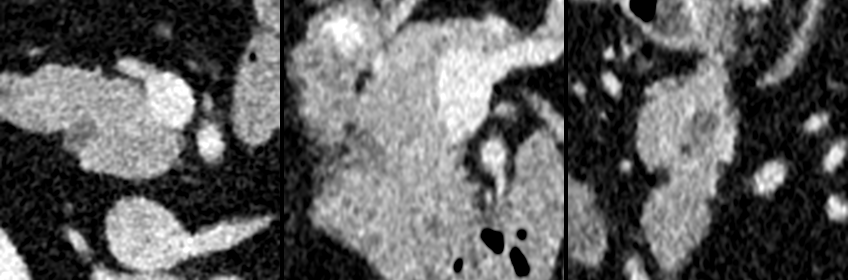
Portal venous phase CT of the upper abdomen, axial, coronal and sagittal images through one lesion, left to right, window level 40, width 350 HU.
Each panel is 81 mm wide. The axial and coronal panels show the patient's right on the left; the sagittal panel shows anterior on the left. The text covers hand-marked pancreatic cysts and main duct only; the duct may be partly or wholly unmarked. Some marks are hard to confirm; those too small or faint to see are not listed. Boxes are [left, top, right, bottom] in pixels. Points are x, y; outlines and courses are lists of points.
- Lesion: All three panels show a cyst in the pancreas. On these planes it measures about 10 mm transverse, 8 mm anteroposterior and 11 mm craniocaudal.
- Position: The edge of the cyst on the axial panel runs through 81,120 92,122 96,134 85,144 78,145 69,142 66,139 66,135 70,126. Outline of the cyst on the coronal panel: 355,134 368,135 376,139 380,146 381,151 373,171 353,172 349,167 351,163 356,161 359,157 357,151 350,144. The edge of the cyst on the sagittal panel runs through 697,117 706,117 710,119 714,125 705,138 705,151 701,154 692,154 688,152 687,149 693,139 688,128 688,123 690,120.
- Impression: 11 mm cyst in the pancreas.